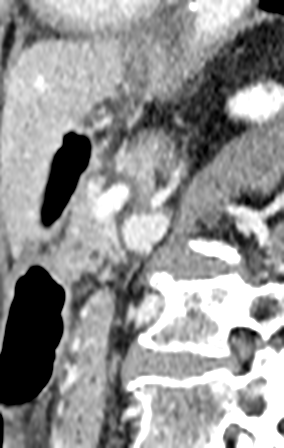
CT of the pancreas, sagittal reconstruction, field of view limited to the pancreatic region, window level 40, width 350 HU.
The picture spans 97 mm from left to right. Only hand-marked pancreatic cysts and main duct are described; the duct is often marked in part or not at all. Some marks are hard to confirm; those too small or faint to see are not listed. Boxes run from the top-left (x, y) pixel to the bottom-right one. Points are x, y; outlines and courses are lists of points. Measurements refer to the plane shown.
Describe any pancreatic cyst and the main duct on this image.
No pancreatic cyst is seen on this plane. The main pancreatic duct is cut across, about 2 mm in caliber. Main duct: (78, 246).